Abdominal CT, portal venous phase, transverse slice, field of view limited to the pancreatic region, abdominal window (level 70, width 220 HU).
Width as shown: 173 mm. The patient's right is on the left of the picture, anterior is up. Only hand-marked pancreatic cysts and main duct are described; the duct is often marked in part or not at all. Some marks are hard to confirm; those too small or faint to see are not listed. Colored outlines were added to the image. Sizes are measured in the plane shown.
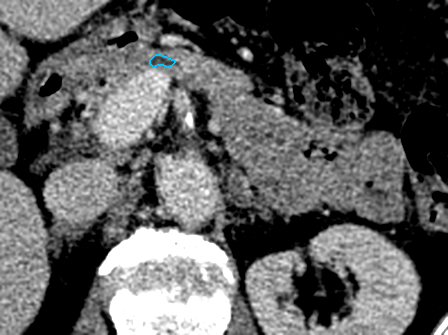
{"outlines": "The blue outline marks the main pancreatic duct.", "cysts": "This slice does not pass through a cyst.", "main duct": "The main pancreatic duct is cut across, about 3 mm wide.", "impression": "Main duct up to about 3 mm wide where seen."}